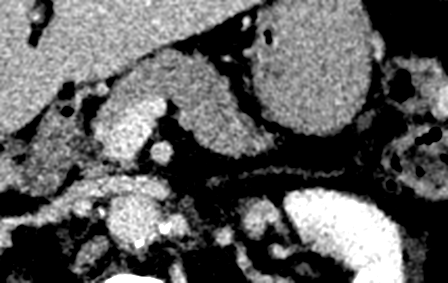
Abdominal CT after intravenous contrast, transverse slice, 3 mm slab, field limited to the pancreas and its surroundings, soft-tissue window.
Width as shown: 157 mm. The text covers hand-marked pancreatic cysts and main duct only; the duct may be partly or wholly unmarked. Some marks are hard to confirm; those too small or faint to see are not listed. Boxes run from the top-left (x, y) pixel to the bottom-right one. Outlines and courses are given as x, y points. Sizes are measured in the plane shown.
- Main duct: The main duct is cut in three separate segments on this slice, about 3 mm wide.
- Position: First duct segment: (167, 68). Second duct segment at (209, 89). The third duct segment runs through 217,99 226,119.
- Impression: Main pancreatic duct up to about 3 mm in this view.